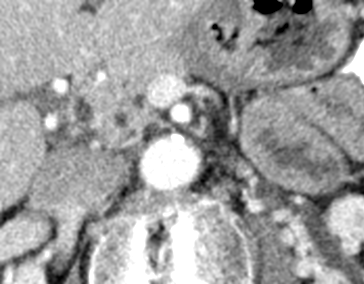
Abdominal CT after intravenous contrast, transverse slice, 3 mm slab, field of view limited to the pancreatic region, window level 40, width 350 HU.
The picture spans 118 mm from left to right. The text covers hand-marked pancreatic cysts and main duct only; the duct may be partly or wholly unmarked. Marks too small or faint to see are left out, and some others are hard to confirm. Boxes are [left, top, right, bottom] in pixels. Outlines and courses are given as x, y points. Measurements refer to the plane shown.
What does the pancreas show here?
A cyst is seen in the pancreas; it measures about 5 mm here. The distance from it to the main pancreatic duct is about 4 mm. The main duct crosses this plane, about 4 mm wide. Position of the cyst: (138, 100). Main duct: (120, 118).